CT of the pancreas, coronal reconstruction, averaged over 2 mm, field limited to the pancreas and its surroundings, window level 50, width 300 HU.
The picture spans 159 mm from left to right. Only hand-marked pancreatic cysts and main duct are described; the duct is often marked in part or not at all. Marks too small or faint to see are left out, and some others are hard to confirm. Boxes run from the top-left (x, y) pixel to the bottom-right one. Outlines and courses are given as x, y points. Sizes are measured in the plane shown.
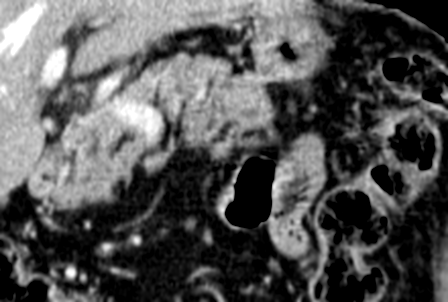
This plane does not pass through a cyst. The main duct crosses this plane, about 2 mm wide. Position of the main duct: (246, 114).